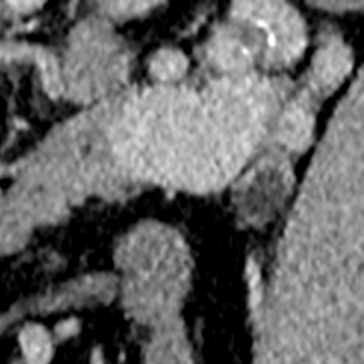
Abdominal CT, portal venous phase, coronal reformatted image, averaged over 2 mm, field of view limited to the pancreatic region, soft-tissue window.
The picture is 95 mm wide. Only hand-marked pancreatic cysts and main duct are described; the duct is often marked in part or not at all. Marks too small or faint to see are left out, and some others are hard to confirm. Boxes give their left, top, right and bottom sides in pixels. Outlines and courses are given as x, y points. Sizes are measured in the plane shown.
{"cysts": "Pancreatic cystic lesion, about 14 by 12 mm in this plane.", "measurements": "Its attenuation is about 10 HU.", "main duct": "The main duct crosses this plane, about 3 mm in caliber.", "position": "The edge of the cyst runs through (268, 166) (275, 167) (281, 174) (286, 185) (286, 196) (277, 209) (262, 215) (250, 214) (235, 203) (234, 196) (242, 193) (252, 182) (256, 173). Main duct: (86, 150).", "impression": "Pancreatic cystic lesion, up to 14 mm. Main pancreatic duct up to about 3 mm in this view."}